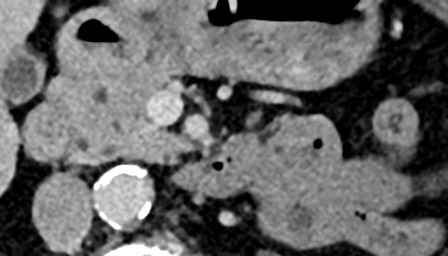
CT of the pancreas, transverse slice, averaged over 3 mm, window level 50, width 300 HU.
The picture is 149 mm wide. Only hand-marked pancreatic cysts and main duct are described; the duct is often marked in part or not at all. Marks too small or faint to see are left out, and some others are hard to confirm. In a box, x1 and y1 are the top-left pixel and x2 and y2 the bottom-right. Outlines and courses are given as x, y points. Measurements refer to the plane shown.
This slice does not pass through a cyst. The main pancreatic duct meets this plane in two places, about 4 mm in caliber. Position of the first duct segment: (109, 150). Second duct segment at (115, 124).